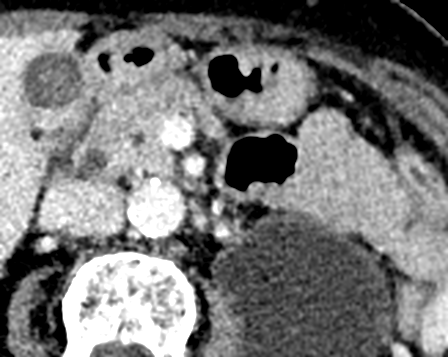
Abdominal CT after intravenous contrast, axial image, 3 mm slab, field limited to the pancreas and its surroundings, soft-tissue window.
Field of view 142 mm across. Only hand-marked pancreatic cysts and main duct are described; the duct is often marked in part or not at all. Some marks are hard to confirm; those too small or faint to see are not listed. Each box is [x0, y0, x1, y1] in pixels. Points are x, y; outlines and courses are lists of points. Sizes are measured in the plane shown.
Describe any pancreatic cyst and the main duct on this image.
This slice does not pass through a cyst. The main pancreatic duct is cut across, about 4 mm in caliber. Main duct: (138, 138).